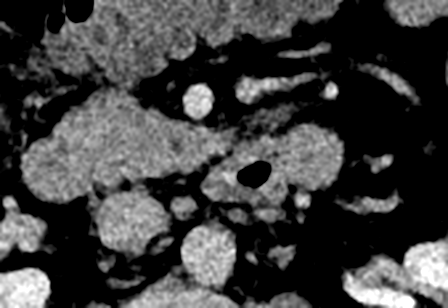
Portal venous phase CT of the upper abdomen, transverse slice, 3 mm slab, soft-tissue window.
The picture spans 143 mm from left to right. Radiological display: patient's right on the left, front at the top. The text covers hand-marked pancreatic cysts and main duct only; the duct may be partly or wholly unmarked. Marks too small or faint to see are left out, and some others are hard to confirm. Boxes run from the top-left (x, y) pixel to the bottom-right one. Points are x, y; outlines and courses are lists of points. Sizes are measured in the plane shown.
This slice does not pass through a cyst. The main pancreatic duct is cut across, about 2 mm in caliber. Main duct at (176, 145).